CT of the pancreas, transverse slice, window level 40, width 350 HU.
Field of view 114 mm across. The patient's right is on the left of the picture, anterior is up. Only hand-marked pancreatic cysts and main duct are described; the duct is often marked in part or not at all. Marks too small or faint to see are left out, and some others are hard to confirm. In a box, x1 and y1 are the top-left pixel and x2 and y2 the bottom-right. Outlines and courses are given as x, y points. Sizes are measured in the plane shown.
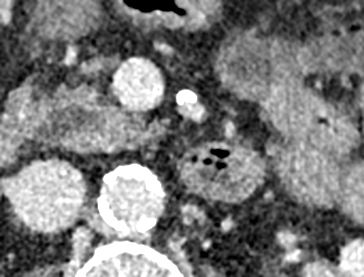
Pancreatic cystic lesion, about 20 x 9 mm in this plane. Outline of the cyst: 69,106 79,106 87,111 95,113 97,115 96,121 86,124 77,131 70,130 55,141 43,142 39,139 36,135 36,130 42,124 49,124 49,113 53,109 63,109.